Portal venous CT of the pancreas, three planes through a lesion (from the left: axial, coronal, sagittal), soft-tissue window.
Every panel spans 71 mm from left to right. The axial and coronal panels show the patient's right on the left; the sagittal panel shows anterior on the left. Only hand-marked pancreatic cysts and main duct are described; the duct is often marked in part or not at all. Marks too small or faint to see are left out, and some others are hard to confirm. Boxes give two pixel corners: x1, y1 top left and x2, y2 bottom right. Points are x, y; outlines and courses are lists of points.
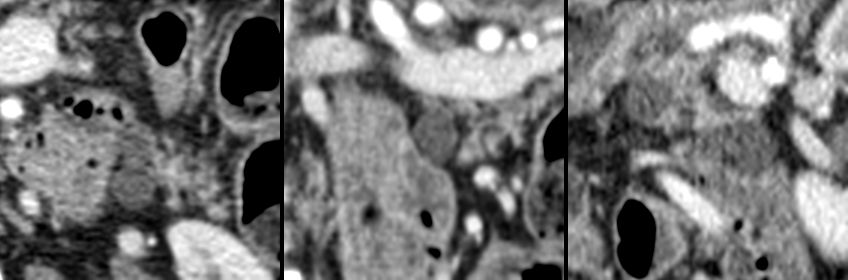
Findings: All three panels show a cystic lesion in the pancreas. Dimensions on these planes: 9 (transverse) x 19 (AP) x 13 (craniocaudal) mm. The panels also cut one other cystic lesion. The attenuation of the central lesion is about 5 HU. Cyst on the axial panel: x1=116 y1=170 x2=150 y2=206. Cyst on the coronal panel at x1=417 y1=111 x2=452 y2=161. Outline of the cyst on the sagittal panel: 743,123 760,123 773,136 773,155 767,164 757,172 749,171 744,166 742,148 737,142 727,139 709,142 700,136 711,130 729,133.
Summary: Pancreatic cystic lesion, up to 19 mm.